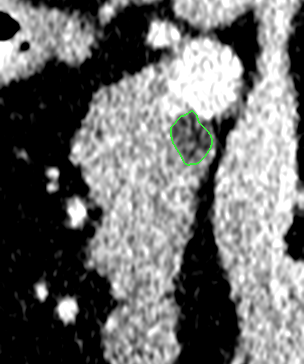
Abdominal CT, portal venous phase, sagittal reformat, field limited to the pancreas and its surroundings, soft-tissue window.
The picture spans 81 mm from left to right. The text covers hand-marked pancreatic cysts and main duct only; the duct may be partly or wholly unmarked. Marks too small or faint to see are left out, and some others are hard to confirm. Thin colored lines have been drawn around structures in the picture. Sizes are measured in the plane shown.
- Outlines: The structure outlined in green is a cystic lesion of the pancreas.
- Cysts: Pancreatic cystic lesion, about 14 by 10 mm in this plane.
- Measurements: Its attenuation is about 10 HU.
- Impression: Cystic lesion in the pancreas.